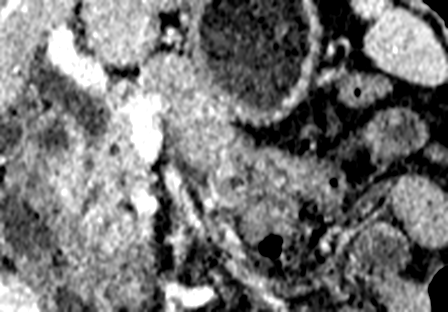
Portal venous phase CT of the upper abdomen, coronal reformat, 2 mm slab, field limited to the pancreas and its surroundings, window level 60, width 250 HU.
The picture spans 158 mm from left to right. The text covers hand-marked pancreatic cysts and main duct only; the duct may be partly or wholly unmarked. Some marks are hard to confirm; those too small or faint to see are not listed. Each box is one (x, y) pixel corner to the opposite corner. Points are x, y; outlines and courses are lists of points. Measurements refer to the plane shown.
FINDINGS: The main pancreatic duct is cut across, about 3 mm in caliber. Main duct at (189, 94).
Conclusion: Main duct up to about 3 mm wide where seen.